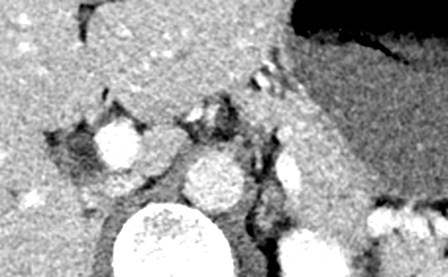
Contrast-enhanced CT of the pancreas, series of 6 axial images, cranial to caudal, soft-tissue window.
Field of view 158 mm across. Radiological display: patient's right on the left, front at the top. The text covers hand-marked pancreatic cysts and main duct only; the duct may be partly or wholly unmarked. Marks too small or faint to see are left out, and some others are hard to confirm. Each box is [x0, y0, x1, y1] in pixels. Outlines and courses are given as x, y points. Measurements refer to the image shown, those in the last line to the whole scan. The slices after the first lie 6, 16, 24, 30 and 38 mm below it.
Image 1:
This slice does not pass through a cyst. The main pancreatic duct is cut across, about 2 mm wide. Main duct: (343, 196).
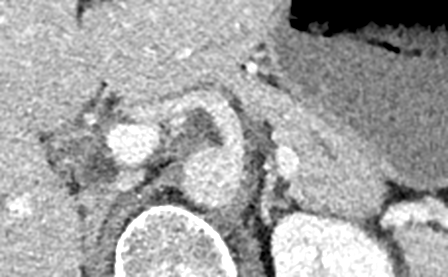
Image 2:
No pancreatic cyst is seen on this slice. A 14 mm stretch of the main pancreatic duct lies in the plane, about 3 mm wide. Course of the main duct: 314,133 332,157.
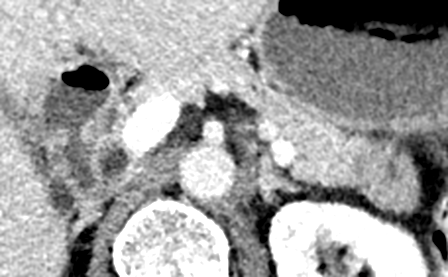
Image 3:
This slice does not pass through a cyst. The main duct crosses this plane, about 2 mm in caliber. Main duct: (254, 87).
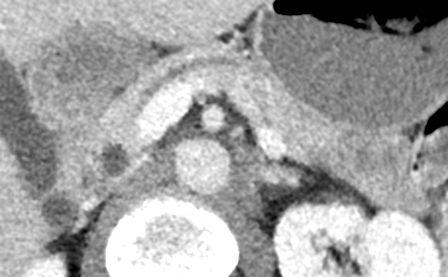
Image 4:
No pancreatic cyst is seen on this slice. The longest visible stretch of the main duct spans about 35 mm, with one further segment on this slice; it is about 3 mm in diameter. Position of the first duct segment: (142, 102). Course of the second duct segment: 147,92 167,77 187,66 211,60 235,63.
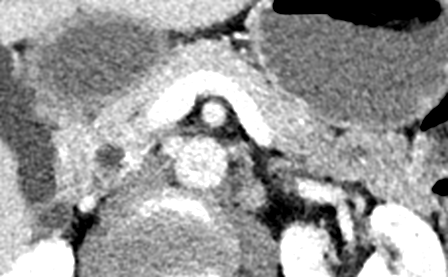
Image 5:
No pancreatic cyst is seen on this slice. The main duct crosses this plane, about 3 mm in diameter. Main duct: (136, 113).
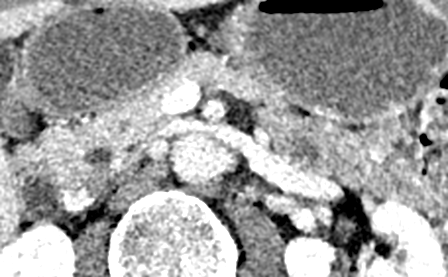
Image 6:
This slice shows a cyst in the pancreas, about 4 mm. Cyst at (123, 125).
Impression: Pancreatic cyst, up to 5 mm. Main pancreatic duct up to about 3 mm.